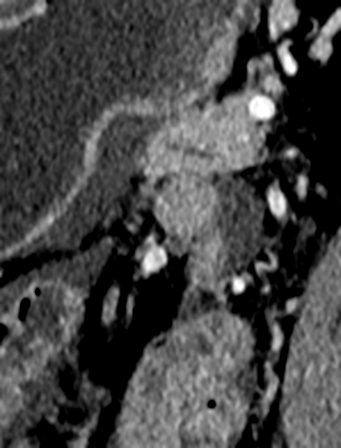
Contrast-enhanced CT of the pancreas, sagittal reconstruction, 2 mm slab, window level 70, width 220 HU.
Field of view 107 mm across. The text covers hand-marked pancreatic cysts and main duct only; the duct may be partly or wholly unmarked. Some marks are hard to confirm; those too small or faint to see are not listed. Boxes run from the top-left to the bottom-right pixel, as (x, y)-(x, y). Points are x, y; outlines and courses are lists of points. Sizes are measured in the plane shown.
FINDINGS: No pancreatic cyst is seen on this plane. The main duct is cut in two separate segments on this plane, about 3 mm wide. First duct segment: (172, 146). The second duct segment runs through (190, 151) (208, 155).
Impression: Main duct up to about 3 mm wide where seen.